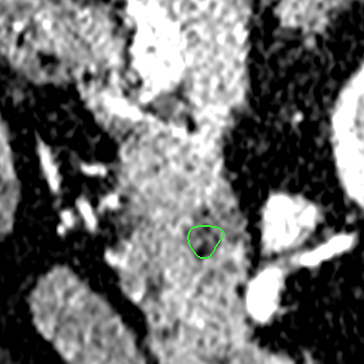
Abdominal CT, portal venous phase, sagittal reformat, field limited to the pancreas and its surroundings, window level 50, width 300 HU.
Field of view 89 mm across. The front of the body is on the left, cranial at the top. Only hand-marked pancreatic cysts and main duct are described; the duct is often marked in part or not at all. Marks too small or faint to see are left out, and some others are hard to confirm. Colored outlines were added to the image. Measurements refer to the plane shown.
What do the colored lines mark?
The structure outlined in green is a cystic lesion of the pancreas. Pancreatic cyst, about 8 mm in this plane. It measures about 15 HU, against about 85 HU in the tissue around it.